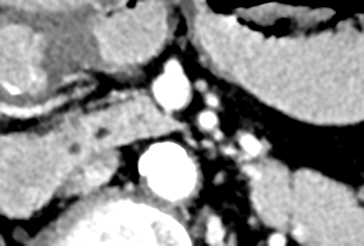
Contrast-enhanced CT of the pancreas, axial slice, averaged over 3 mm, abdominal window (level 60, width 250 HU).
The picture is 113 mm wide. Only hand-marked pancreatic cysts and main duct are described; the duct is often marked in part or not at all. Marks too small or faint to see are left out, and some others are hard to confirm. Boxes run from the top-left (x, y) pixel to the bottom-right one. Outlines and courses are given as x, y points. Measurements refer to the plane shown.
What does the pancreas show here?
There is a pancreatic cystic lesion, measuring about 3 mm on this slice. It lies about 9 mm from the main duct. The main duct crosses this plane, about 3 mm wide. Position of the cyst: (139, 117). Main duct: (102, 132).